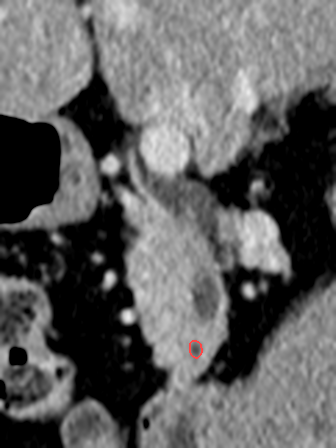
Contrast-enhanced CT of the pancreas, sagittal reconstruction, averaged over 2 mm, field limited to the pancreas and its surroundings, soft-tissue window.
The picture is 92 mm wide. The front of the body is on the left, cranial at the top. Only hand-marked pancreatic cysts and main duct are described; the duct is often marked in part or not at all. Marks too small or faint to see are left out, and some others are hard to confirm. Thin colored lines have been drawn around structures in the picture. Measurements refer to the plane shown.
The red outline marks the main pancreatic duct. This plane does not pass through a cyst. The main pancreatic duct is cut across, about 3 mm in diameter.